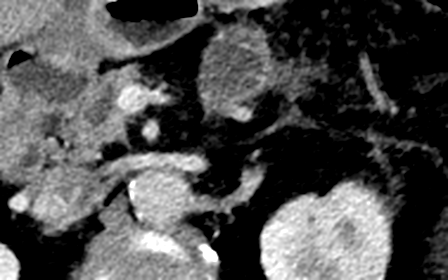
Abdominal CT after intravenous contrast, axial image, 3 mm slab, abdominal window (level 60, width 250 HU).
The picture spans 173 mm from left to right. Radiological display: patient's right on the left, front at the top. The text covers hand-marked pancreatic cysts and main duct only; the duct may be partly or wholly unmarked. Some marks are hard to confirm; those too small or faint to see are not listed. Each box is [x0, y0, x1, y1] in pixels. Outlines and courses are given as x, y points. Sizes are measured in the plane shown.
{"cysts": "No pancreatic cyst is seen on this slice.", "main duct": "The main pancreatic duct is cut across, about 8 mm wide.", "position": "Main duct: (96, 115).", "impression": "Main pancreatic duct up to about 8 mm in this view."}